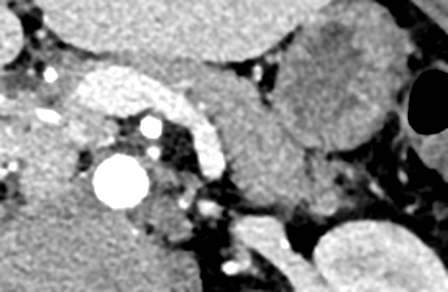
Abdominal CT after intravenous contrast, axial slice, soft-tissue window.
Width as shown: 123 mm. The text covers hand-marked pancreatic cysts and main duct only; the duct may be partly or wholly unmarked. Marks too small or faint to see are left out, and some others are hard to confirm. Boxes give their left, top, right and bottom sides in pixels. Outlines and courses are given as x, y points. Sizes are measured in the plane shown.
FINDINGS: A 15 mm stretch of the main pancreatic duct lies in the plane, about 3 mm wide. Course of the main duct: (241, 103) (259, 141).
Summary: Main pancreatic duct up to about 3 mm in this view.